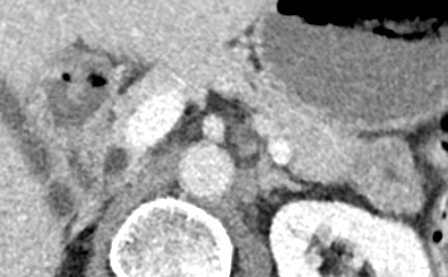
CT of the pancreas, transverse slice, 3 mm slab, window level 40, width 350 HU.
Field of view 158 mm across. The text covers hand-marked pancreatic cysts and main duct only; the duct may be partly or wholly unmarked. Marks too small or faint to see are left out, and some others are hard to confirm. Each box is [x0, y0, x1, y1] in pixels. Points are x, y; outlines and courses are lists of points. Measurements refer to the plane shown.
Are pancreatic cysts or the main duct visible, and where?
This slice does not pass through a cyst. The main pancreatic duct is cut across, about 2 mm in caliber. Position of the main duct: (254, 87).